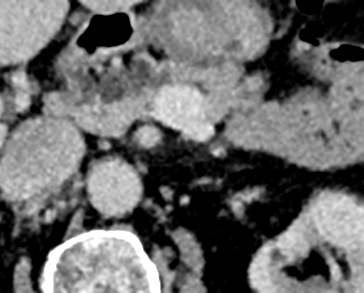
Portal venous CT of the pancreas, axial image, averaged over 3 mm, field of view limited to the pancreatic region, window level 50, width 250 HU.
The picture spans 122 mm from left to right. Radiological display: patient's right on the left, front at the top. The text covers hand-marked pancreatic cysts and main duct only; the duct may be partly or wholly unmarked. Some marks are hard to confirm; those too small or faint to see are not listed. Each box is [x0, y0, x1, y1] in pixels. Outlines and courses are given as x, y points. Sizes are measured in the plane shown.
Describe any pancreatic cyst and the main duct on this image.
A cyst is seen in the pancreas; it measures about 25 by 13 mm here. It measures about 20 HU. Cyst: [97, 60, 170, 102].